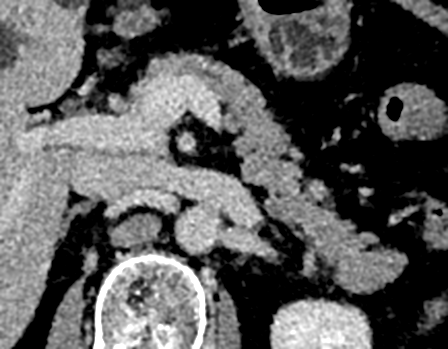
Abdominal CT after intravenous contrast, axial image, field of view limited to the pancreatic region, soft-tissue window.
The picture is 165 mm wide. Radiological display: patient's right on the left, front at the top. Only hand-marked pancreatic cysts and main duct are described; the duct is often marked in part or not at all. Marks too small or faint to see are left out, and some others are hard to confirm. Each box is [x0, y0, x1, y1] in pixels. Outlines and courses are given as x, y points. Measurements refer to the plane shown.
A 10 mm stretch of the main pancreatic duct lies in the plane, about 2 mm in caliber. Course of the main duct: 199,72 218,79.